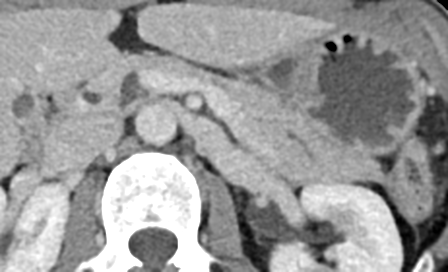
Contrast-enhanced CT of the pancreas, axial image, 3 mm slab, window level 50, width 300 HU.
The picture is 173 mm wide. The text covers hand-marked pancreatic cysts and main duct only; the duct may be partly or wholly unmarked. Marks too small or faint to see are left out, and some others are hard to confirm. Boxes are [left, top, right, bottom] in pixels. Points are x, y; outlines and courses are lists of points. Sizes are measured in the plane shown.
FINDINGS: This slice shows a cystic lesion in the pancreas, about 15 x 11 mm. Its attenuation is about 25 HU. The main duct can be followed for about 14 mm on this slice, about 3 mm in caliber. Position of the cyst: [118, 71, 147, 107]. The main duct runs through 290,134 309,154.
IMPRESSION: Pancreatic cystic lesion. Main pancreatic duct up to about 3 mm in this view.